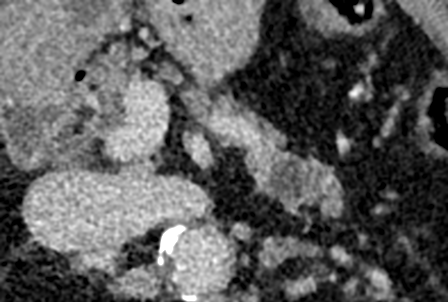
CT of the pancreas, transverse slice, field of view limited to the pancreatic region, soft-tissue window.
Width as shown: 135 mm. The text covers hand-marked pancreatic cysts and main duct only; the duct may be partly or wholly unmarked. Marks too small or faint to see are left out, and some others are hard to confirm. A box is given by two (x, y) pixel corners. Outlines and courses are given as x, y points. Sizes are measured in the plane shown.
Findings: Pancreatic cystic lesion, about 13 by 12 mm in this plane. Its attenuation is about -5 HU. The edge of the cyst runs through (282, 159) (293, 159) (298, 161) (300, 165) (302, 174) (302, 194) (298, 199) (281, 197) (274, 193) (268, 185) (272, 165).
Summary: Pancreatic cystic lesion.